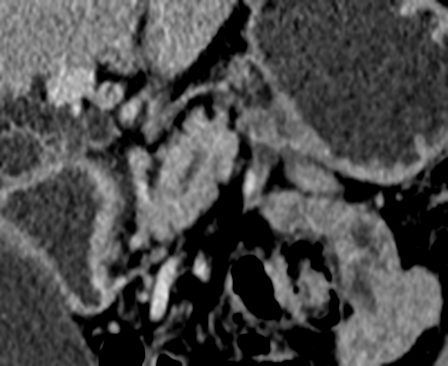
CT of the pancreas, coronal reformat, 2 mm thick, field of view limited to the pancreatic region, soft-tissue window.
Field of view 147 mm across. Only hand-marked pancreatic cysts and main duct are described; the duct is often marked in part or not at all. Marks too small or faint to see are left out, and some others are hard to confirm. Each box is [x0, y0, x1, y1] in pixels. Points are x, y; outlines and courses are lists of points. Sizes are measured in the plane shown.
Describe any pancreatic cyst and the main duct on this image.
No pancreatic cyst is seen on this plane. The main pancreatic duct is cut across, about 5 mm wide. Main duct at (192, 168).